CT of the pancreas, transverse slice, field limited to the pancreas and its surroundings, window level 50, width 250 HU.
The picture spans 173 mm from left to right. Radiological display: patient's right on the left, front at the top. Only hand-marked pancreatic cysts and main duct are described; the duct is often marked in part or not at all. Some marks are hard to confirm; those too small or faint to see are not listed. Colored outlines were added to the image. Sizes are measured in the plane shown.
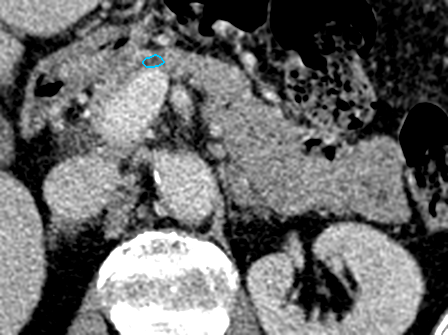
On this image: The blue outline marks the main pancreatic duct. No pancreatic cyst is seen on this slice. The main duct crosses this plane, about 3 mm wide.
Summary: Main pancreatic duct up to about 3 mm in this view.